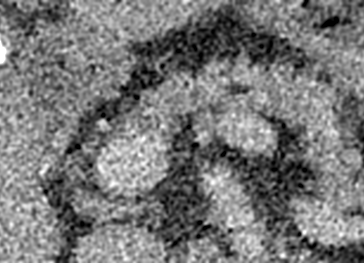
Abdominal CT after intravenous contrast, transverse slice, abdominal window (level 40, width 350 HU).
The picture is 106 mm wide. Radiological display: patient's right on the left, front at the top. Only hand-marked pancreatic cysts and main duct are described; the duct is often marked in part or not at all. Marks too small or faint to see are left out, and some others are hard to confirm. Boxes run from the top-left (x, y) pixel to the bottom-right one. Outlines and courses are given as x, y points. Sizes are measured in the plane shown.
Pancreatic cyst, about 7 by 4 mm in this plane. Cyst: (226, 82) to (250, 94).